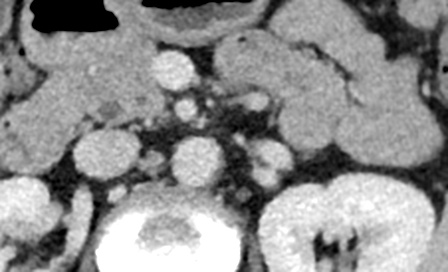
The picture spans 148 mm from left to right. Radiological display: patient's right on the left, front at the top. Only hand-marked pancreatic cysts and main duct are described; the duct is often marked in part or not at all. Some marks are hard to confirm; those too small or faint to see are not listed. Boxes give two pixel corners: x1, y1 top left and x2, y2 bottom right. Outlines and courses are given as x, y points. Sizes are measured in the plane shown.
Contrast-enhanced CT of the pancreas, axial image, 3 mm thick, field of view limited to the pancreatic region, soft-tissue window.
The main pancreatic duct is cut across, about 4 mm in diameter. Main duct at (140, 100).